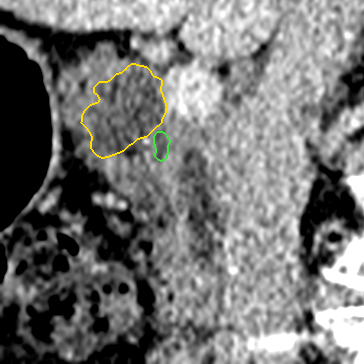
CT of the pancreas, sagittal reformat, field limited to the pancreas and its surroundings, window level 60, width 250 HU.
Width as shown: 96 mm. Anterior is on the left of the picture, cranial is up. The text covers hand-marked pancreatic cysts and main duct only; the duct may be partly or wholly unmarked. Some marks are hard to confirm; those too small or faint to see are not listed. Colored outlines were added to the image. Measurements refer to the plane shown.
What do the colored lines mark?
The structure outlined in yellow is a cystic lesion of the pancreas. The green outline marks the main pancreatic duct. This plane shows a cystic lesion in the pancreas, about 26 x 19 mm. Its attenuation is about 30 HU; the surrounding tissue measures about 65 HU. The main duct crosses this plane, about 4 mm in caliber.